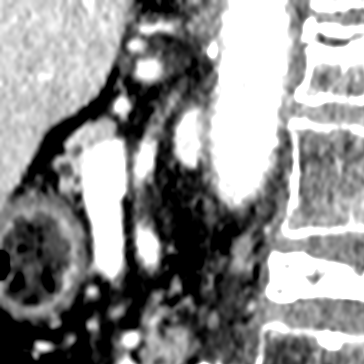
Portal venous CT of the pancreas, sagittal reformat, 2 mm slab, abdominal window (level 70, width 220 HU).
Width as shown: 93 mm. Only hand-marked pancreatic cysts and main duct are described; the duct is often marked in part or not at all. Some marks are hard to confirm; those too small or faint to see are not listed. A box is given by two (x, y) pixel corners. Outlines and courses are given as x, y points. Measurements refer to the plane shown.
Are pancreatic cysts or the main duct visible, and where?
Pancreatic cystic lesion, about 4 mm in this plane. Cyst at (66, 170).